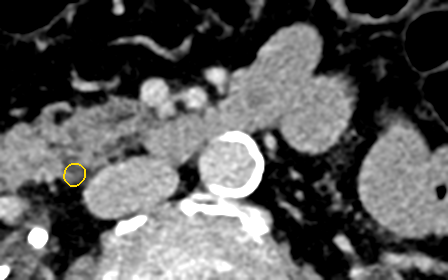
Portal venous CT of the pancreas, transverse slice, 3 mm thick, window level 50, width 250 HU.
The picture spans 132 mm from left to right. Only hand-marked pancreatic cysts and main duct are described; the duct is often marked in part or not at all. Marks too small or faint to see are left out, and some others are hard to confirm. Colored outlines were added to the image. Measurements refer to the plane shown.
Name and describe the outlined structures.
The yellow outline marks a pancreatic cyst. A cystic lesion is seen in the pancreas; it measures about 6 mm here.